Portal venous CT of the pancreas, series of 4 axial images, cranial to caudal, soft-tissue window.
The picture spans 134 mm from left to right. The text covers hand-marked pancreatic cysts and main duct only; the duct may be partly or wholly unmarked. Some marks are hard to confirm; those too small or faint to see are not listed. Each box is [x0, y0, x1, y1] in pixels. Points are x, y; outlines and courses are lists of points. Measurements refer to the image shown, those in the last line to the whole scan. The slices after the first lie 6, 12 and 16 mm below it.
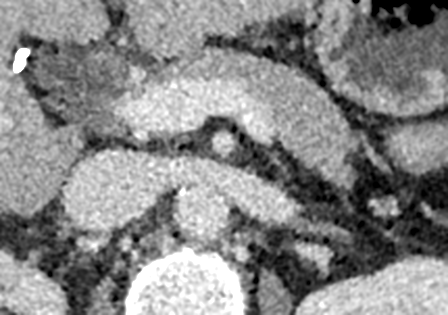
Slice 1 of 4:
This slice does not pass through a cyst. The main pancreatic duct is cut across, about 2 mm in caliber. Main duct: (241, 73).
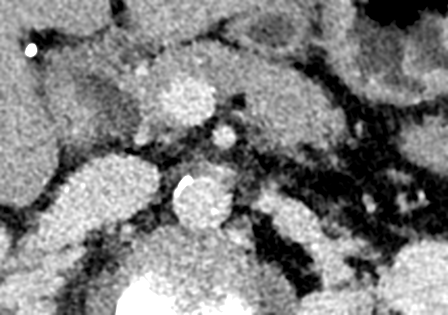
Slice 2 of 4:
A cystic lesion is seen in the pancreas; it measures about 3 mm here. The main duct crosses this plane, about 2 mm wide. Cyst: (155, 128). Position of the main duct: (207, 64).
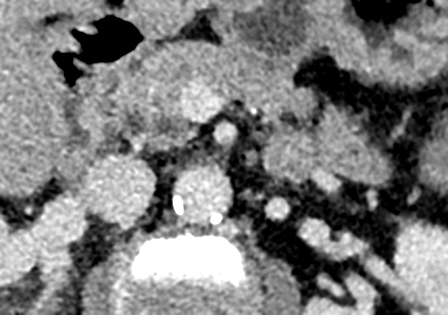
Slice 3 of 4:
This slice shows a cystic lesion in the pancreas, about 8 x 6 mm. The main pancreatic duct is cut across, about 2 mm in caliber. Position of the cyst: [153, 116, 177, 137]. Main duct: (185, 67).
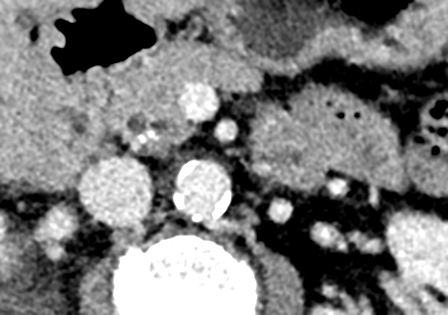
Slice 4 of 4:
Pancreatic cystic lesion, about 5 mm in this plane. The main duct crosses this plane, about 2 mm in diameter. Position of the cyst: [151, 119, 167, 132]. Main duct: (160, 95).
Impression: Pancreatic cystic lesion, up to 13 mm.